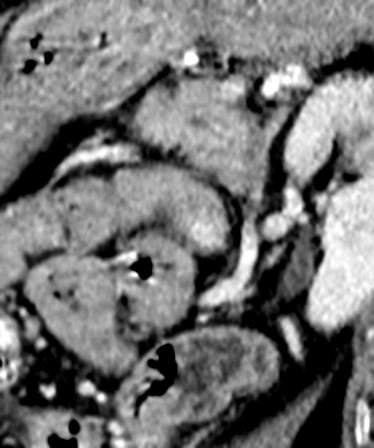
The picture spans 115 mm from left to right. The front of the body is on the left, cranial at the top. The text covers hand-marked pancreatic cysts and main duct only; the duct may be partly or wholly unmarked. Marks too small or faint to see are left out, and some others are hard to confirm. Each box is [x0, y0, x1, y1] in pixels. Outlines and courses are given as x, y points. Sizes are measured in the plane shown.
CT of the pancreas, sagittal reformatted image, 2 mm thick, soft-tissue window.
{"cysts": "This plane does not pass through a cyst.", "main duct": "The main duct crosses this plane, about 3 mm in diameter.", "position": "Main duct: (197, 122).", "impression": "Main duct up to about 3 mm wide where seen."}